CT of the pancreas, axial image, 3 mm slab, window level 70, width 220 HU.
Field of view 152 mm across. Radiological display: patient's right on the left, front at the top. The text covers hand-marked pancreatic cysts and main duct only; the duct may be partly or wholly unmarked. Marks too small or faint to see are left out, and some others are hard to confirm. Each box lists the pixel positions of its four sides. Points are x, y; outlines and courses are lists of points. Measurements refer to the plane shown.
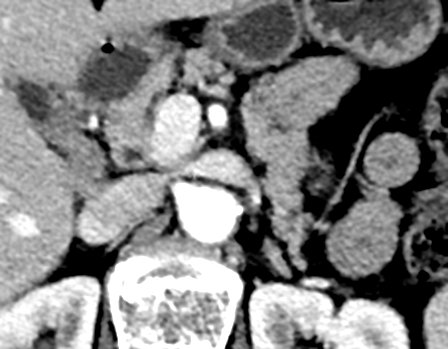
Description: This slice does not pass through a cyst. The main pancreatic duct is cut across, about 4 mm wide. Main duct: (149, 110).
Conclusion: Main pancreatic duct up to about 4 mm in this view.